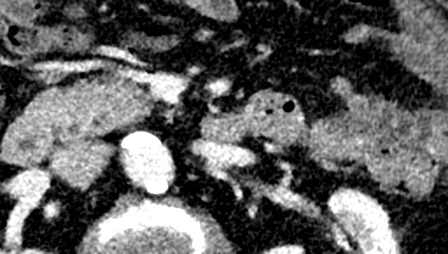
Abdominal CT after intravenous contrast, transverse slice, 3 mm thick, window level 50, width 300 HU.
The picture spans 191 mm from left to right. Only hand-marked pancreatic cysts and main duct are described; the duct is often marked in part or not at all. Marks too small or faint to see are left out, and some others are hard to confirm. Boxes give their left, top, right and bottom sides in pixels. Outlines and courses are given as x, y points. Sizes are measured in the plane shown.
On this image: The main duct crosses this plane, about 4 mm in diameter. Main duct: (96, 121).
Impression: Main duct up to about 4 mm wide where seen.